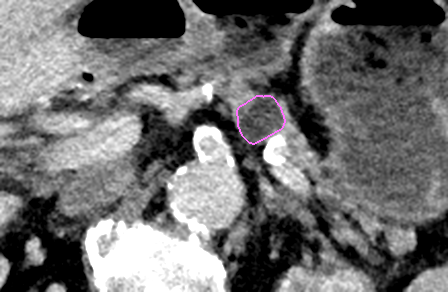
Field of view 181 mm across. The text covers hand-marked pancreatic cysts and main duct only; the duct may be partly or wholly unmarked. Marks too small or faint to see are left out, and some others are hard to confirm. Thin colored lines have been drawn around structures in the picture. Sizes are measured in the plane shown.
Contrast-enhanced CT of the pancreas, axial slice, 3 mm slab, abdominal window (level 60, width 250 HU).
- Outlines: The structure outlined in pink is a cystic lesion of the pancreas.
- Cysts: A cyst is seen in the pancreas; it measures about 2.0 x 1.8 cm here.
- Measurements: It measures about 20 HU.
- Impression: Pancreatic cyst, up to 20 mm.